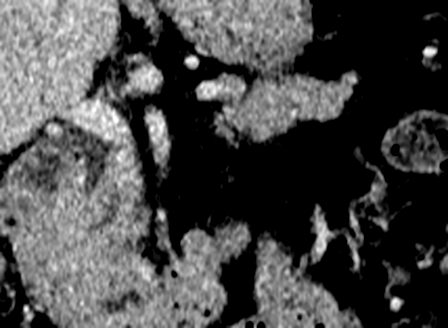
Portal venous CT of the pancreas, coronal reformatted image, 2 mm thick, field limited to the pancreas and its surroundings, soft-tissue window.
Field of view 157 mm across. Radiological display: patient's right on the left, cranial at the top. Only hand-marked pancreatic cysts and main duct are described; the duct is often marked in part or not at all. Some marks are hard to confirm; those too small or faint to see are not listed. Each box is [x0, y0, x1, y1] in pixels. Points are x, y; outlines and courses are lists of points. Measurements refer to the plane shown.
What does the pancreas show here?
This plane does not pass through a cyst. A 20 mm stretch of the main pancreatic duct lies in the plane, about 4 mm in caliber. The main duct runs through 93,227 107,218 116,194.